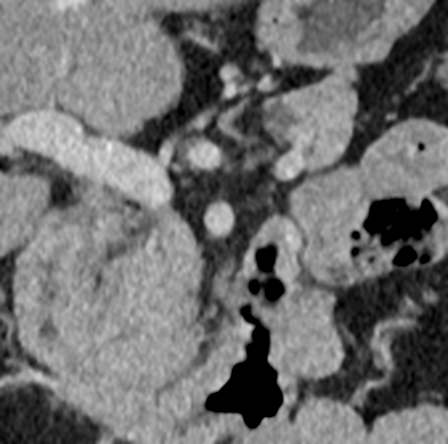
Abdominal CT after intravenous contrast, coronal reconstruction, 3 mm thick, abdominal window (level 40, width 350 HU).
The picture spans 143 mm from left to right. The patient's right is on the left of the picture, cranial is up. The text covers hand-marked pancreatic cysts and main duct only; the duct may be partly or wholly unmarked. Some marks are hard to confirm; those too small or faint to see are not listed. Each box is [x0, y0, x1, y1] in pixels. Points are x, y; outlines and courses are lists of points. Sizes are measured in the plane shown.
There is a pancreatic cyst, measuring about 12 by 9 mm on this plane. It measures about 15 HU. Position of the cyst: [264, 99, 296, 136].